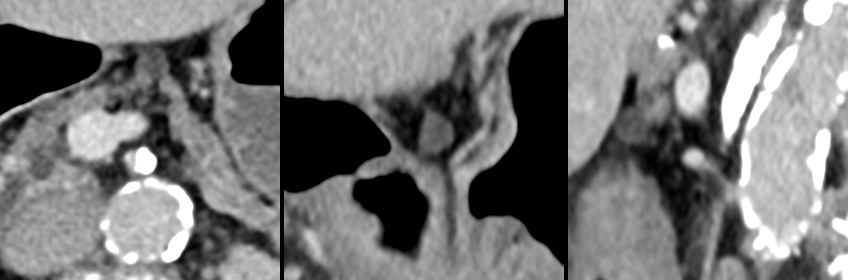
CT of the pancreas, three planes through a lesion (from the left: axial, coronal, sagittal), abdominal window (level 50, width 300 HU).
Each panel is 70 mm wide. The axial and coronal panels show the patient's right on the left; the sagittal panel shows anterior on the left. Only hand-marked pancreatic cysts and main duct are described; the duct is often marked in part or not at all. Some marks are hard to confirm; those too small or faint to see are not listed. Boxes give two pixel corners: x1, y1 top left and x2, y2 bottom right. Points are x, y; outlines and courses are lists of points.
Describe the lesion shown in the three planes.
Pancreatic cyst, seen in three planes. Here it spans about 7 mm from side to side, 8 mm from front to back and 9 mm from top to bottom. The panels also cut one other cyst. Cyst on the axial panel at x1=142 y1=50 x2=166 y2=77. The edge of the cyst on the coronal panel runs through 439,117 448,122 451,133 448,143 437,153 432,153 427,147 428,133 426,127 431,121. Outline of the cyst on the sagittal panel: 636,108 642,110 645,121 644,134 637,143 630,144 621,139 616,130 622,119.